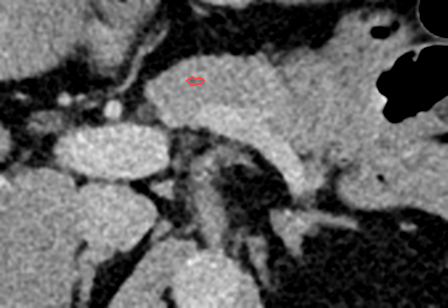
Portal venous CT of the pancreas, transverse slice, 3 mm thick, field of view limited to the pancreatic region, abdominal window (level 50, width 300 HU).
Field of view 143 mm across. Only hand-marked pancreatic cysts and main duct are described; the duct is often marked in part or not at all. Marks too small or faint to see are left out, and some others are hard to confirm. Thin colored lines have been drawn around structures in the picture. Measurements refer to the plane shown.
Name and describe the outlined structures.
The red outline marks the main pancreatic duct. No pancreatic cyst is seen on this slice. The main pancreatic duct is cut across, about 2 mm in caliber.